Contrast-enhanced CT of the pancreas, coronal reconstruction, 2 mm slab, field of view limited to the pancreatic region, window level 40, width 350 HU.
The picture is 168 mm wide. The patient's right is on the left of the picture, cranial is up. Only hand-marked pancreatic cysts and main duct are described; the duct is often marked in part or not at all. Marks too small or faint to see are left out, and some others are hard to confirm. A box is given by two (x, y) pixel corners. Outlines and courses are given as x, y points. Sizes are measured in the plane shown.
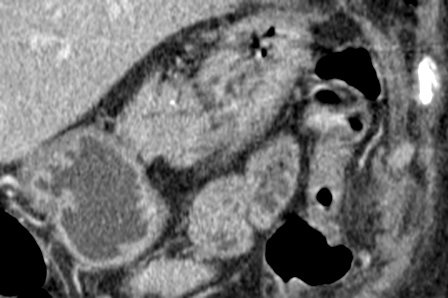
On this image: This plane does not pass through a cyst. The main pancreatic duct meets this plane in two places, about 2 mm in diameter. First duct segment: (151, 115). Position of the second duct segment: (181, 113).
Impression: Main pancreatic duct up to about 2 mm in this view.